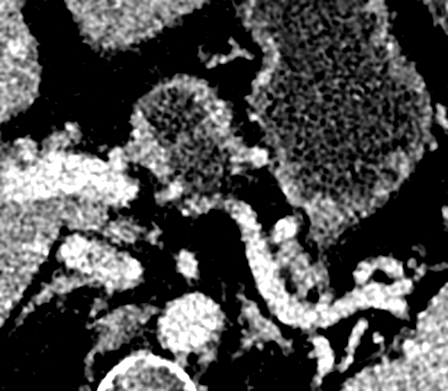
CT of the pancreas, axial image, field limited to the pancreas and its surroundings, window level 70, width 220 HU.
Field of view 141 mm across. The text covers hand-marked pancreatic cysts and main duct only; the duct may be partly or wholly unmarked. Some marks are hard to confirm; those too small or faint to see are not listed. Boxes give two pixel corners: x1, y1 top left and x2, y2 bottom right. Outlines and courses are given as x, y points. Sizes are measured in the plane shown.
Pancreatic cystic lesion, about 35 x 19 mm in this plane. Cyst: x1=144 y1=88 x2=226 y2=192.